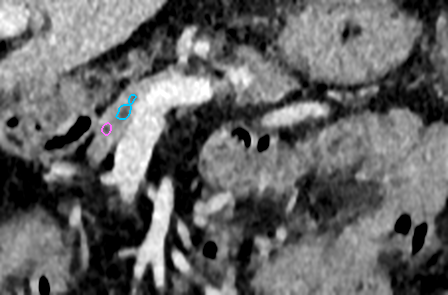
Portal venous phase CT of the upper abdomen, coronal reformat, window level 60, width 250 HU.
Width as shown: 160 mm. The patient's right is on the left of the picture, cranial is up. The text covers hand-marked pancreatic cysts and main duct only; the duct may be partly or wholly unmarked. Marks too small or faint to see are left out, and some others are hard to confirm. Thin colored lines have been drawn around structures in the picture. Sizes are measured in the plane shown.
The structure outlined in pink is a cystic lesion of the pancreas. The structure outlined in blue is the main pancreatic duct. This plane shows a cystic lesion in the pancreas, about 4 mm. The distance from it to the main pancreatic duct is about 4 mm. The main pancreatic duct is cut across, about 3 mm in diameter.